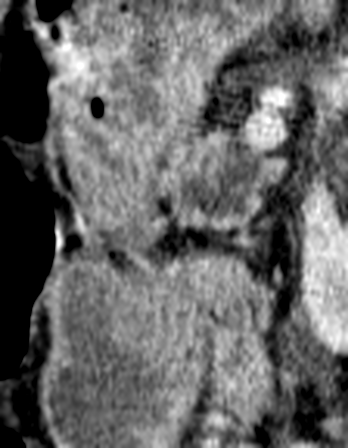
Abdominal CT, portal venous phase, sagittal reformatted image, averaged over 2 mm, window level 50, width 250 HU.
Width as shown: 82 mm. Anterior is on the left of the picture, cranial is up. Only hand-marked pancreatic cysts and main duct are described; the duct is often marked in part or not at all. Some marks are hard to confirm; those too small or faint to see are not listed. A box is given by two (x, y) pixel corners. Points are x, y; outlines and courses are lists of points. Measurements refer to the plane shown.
Findings: This plane shows a cystic lesion in the pancreas, about 21 by 13 mm. Its attenuation is about 10 HU. The edge of the cyst runs through (234, 138) (242, 142) (256, 159) (258, 171) (252, 189) (246, 198) (243, 211) (230, 212) (221, 218) (209, 218) (200, 210) (182, 203) (177, 193) (185, 179) (206, 173) (216, 173) (232, 161) (234, 154) (229, 148) (229, 142).
Summary: Pancreatic cystic lesion.